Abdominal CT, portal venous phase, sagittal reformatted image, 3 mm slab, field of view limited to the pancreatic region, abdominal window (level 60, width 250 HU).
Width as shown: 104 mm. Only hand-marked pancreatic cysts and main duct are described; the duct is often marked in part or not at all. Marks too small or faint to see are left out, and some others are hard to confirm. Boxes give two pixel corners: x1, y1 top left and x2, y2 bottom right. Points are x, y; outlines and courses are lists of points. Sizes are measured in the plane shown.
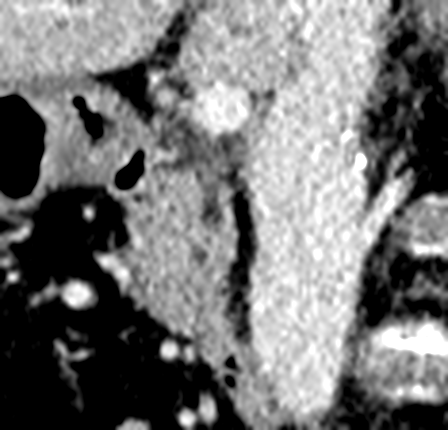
FINDINGS: This plane does not pass through a cyst. The main duct crosses this plane, about 4 mm wide. Main duct: (199, 255).
IMPRESSION: Main duct up to about 4 mm wide where seen.